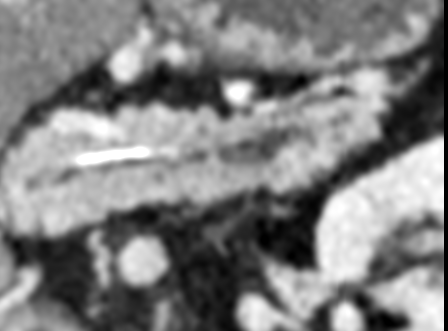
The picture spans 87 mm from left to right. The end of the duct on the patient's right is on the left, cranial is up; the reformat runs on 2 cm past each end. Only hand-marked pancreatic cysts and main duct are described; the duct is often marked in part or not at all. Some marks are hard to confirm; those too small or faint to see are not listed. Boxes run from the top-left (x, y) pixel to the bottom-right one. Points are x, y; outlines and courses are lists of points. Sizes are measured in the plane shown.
Abdominal CT after intravenous contrast, curved planar reformat along the main pancreatic duct, abdominal window (level 50, width 300 HU).
The longest visible stretch of the main duct spans about 45 mm, with two further segments on this reformat; it is 2 to 5 mm in caliber. Position of the first duct segment: (72, 171). The second duct segment runs through 103,168 144,161 190,155 220,153 263,146 306,134. Third duct segment: (338, 121).